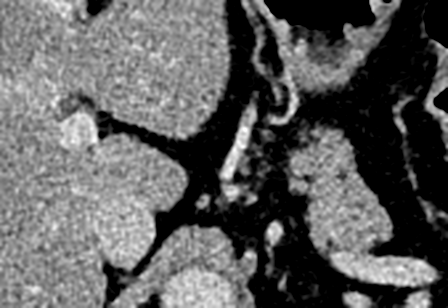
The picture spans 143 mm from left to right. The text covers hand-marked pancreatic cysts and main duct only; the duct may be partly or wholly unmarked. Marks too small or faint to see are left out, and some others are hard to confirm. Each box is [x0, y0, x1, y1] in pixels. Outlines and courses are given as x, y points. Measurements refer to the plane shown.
CT of the pancreas, transverse slice, soft-tissue window.
- Cysts: A cystic lesion is seen in the pancreas; it measures about 3 mm here.
- Position: Cyst: (341, 175).
- Impression: Cystic lesion in the pancreas.